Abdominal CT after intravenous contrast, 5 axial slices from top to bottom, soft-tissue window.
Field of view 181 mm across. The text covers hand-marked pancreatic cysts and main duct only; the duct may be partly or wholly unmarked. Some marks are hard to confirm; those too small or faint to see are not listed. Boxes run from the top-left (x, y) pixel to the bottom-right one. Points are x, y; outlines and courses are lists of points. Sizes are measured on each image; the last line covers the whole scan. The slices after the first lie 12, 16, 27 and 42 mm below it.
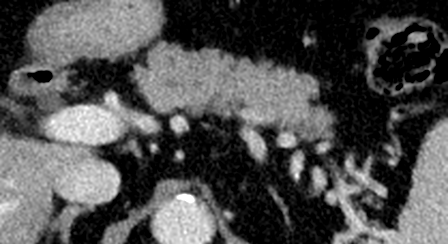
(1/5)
This slice does not pass through a cyst. The main duct crosses this plane, about 3 mm in caliber. Main duct at (170, 83).
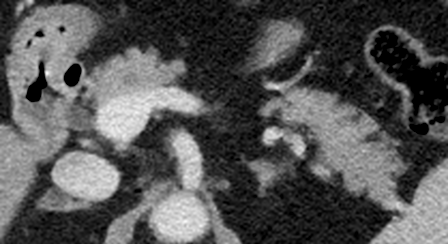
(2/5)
No pancreatic cyst is seen on this slice. The main duct crosses this plane, about 3 mm in caliber. Main duct: (129, 78).
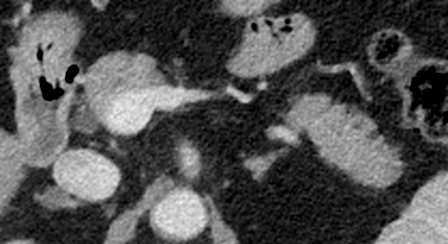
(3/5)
This slice does not pass through a cyst. The main duct crosses this plane, about 3 mm wide. Position of the main duct: (118, 82).
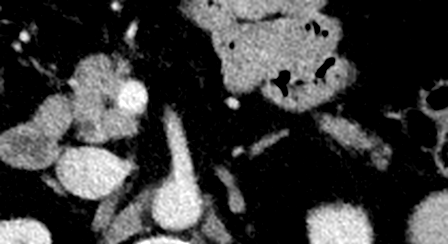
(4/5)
There is a pancreatic cystic lesion, measuring about 8 by 6 mm on this slice. Cyst: (101, 94) to (116, 110).
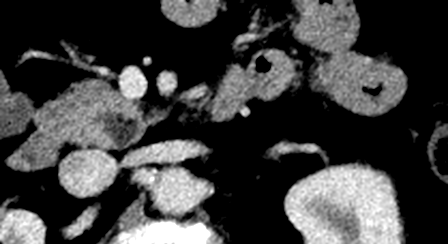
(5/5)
This slice shows a cystic lesion in the pancreas, about 16 x 13 mm. Position of the cyst: (103, 111) to (137, 146).
Impression: Two pancreatic cysts; the largest measures up to 21 mm. The main duct measures up to about 3 mm.